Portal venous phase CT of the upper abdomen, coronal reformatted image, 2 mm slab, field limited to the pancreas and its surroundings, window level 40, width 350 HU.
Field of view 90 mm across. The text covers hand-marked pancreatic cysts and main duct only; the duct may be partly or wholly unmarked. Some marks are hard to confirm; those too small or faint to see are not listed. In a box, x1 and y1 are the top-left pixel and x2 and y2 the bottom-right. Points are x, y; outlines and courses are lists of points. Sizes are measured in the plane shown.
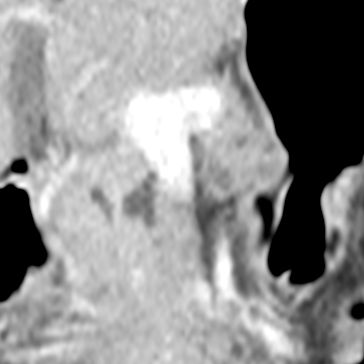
Findings: This plane shows a cystic lesion in the pancreas, about 13 x 8 mm. It measures about 30 HU, against about 140 HU in the tissue around it. The distance from it to the main pancreatic duct is about 4 mm. The main duct is cut in two separate segments on this plane, about 3 mm in caliber. Cyst: x1=124 y1=174 x2=155 y2=226. Position of the first duct segment: (97, 196). Second duct segment: (242, 140).
Summary: Cystic lesion in the pancreas. Main pancreatic duct up to about 3 mm in this view.